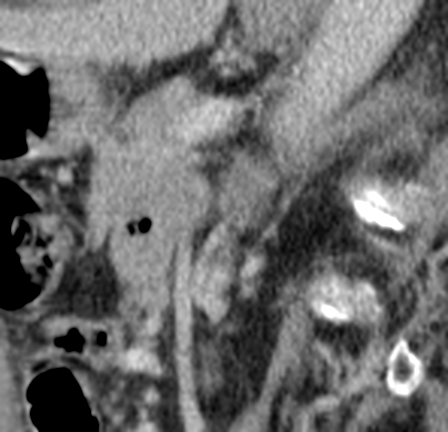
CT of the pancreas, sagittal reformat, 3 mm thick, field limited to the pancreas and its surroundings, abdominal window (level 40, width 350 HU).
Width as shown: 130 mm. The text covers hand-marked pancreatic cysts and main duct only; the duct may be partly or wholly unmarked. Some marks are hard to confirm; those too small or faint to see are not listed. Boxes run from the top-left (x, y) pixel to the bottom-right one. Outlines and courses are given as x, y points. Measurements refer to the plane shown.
This plane does not pass through a cyst. The main pancreatic duct is cut across, about 3 mm wide. Main duct: (122, 138).